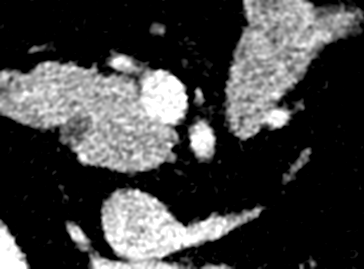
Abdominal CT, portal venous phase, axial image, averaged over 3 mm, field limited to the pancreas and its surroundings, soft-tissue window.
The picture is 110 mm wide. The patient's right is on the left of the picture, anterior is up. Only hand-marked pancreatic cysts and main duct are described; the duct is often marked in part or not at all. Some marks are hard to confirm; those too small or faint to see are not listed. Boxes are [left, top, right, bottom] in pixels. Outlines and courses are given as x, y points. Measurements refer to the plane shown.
There is a pancreatic cystic lesion, measuring about 10 by 8 mm on this slice. Its attenuation is about 20 HU. Position of the cyst: [62, 115, 90, 140].